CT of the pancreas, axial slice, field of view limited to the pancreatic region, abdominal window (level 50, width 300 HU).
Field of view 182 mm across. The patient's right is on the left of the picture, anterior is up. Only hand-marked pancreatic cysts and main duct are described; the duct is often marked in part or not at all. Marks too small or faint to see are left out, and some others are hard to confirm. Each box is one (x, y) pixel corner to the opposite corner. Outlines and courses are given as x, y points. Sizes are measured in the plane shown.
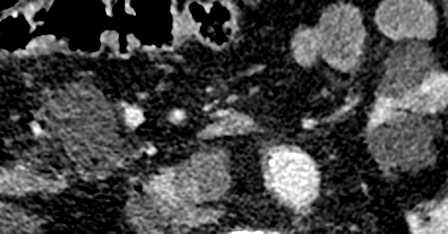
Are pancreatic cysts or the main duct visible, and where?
There is a pancreatic cyst, measuring about 34 x 26 mm on this slice. Its attenuation is about 0 HU. Outline of the cyst: 72,85 90,87 101,94 111,106 113,116 116,122 116,133 120,139 120,145 110,154 101,157 91,157 81,159 76,157 66,147 64,142 60,138 53,136 49,124 49,116 54,104 55,95 57,92.